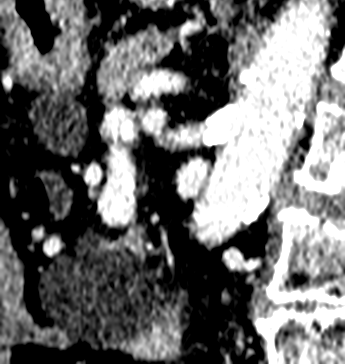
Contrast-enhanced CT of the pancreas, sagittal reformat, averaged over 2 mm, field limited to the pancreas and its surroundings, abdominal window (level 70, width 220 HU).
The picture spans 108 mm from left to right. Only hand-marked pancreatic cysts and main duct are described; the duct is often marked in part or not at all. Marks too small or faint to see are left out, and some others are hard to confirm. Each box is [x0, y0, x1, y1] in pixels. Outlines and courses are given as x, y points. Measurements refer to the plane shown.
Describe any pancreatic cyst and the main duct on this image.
This plane shows a cystic lesion in the pancreas, about 43 x 34 mm. Its attenuation is about 5 HU. The edge of the cyst runs through 87,230 97,230 115,245 139,253 163,275 164,284 173,292 173,296 161,308 160,320 156,322 149,331 132,340 91,342 55,323 47,316 42,308 38,296 38,282 47,264 48,257 69,249 78,234.